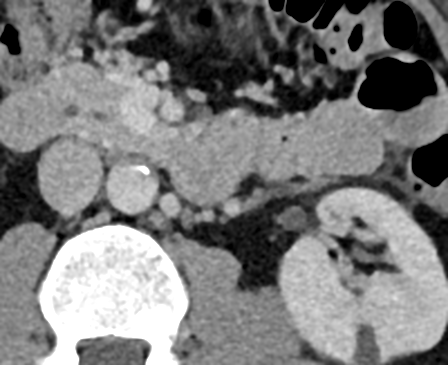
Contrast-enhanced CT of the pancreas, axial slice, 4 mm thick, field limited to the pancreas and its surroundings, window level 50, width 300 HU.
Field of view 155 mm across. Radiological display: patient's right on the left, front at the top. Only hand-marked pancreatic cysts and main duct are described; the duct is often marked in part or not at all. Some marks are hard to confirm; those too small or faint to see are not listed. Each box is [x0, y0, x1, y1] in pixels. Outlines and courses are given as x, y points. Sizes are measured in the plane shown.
{"cysts": "This slice does not pass through a cyst.", "main duct": "The main duct crosses this plane, about 3 mm in diameter.", "position": "Main duct at (99, 116).", "impression": "Main duct up to about 3 mm wide where seen."}